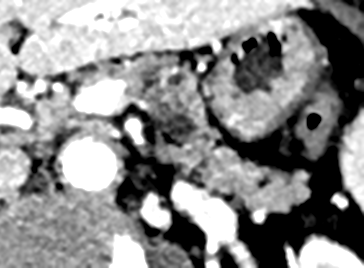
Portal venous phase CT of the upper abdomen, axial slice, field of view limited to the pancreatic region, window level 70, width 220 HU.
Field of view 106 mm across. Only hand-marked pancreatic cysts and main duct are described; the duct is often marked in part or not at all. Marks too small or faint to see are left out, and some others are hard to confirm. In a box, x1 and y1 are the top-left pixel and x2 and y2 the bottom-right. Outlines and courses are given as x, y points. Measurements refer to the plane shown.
Findings: Pancreatic cystic lesion, about 9 x 7 mm in this plane. Its attenuation is about 15 HU; the surrounding tissue measures about 70 HU. The main duct crosses this plane, about 2 mm wide. Cyst: x1=166 y1=113 x2=195 y2=135. Main duct at (112, 71).
Impression: Cystic lesion in the pancreas. Main duct up to about 2 mm wide where seen.